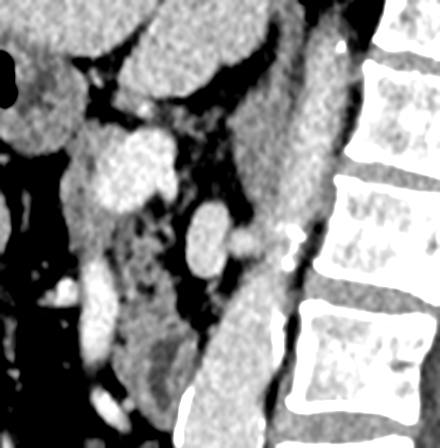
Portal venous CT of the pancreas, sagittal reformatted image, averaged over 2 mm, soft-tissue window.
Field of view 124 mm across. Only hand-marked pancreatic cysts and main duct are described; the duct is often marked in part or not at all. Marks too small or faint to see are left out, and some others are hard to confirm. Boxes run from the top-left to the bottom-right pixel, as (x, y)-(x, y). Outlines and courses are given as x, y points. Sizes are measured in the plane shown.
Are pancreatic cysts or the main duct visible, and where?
This plane does not pass through a cyst. The main duct crosses this plane, about 4 mm in diameter. Main duct: (90, 168).